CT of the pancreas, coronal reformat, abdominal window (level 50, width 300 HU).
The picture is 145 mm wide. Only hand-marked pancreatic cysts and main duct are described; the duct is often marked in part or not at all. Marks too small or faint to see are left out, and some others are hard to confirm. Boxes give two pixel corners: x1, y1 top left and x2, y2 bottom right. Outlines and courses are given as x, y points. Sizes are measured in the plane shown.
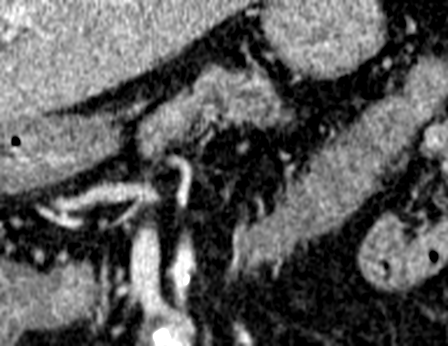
The main pancreatic duct meets this plane in two places, about 3 mm wide. Course of the first duct segment: 204,102 219,99. Second duct segment at (252, 95).